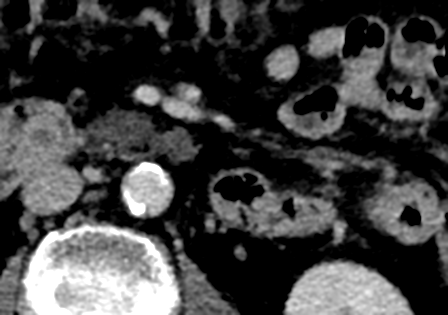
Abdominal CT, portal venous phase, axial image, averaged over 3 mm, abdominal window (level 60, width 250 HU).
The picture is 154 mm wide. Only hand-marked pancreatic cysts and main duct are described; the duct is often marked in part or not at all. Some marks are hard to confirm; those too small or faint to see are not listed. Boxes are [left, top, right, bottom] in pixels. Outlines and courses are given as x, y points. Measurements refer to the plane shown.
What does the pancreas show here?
One pancreatic cyst appears as two separate parts on this slice. They are listed from left to right on the picture. The first measures about 18 by 11 mm. The second is about 1.2 x 1.0 cm. The first measures about 5 HU. The attenuation of the second is about 10 HU. The edge of the first part runs through 117,114 135,114 146,116 152,125 151,134 142,141 130,144 117,143 108,137 102,129 102,123 104,120. The edge of the second part runs through 177,133 184,134 190,140 192,145 192,150 188,156 178,160 168,157 159,147 159,142 165,136.